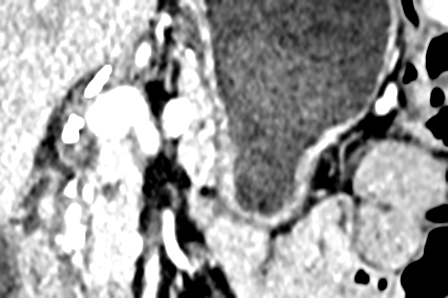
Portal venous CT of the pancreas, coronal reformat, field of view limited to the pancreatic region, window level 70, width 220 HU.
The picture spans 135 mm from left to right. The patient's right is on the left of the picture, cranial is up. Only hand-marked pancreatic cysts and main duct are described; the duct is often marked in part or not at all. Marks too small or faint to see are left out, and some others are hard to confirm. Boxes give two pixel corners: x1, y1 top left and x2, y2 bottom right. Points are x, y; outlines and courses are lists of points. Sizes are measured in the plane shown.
Findings: There is a pancreatic cystic lesion, measuring about 5 mm on this plane. The main pancreatic duct is cut across, about 2 mm in caliber. Position of the cyst: (108, 190). Position of the main duct: (201, 123).
Summary: Pancreatic cystic lesion. Main duct up to about 2 mm wide where seen.